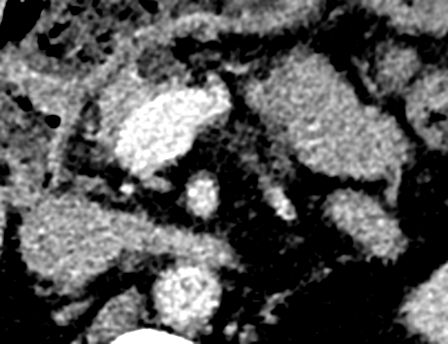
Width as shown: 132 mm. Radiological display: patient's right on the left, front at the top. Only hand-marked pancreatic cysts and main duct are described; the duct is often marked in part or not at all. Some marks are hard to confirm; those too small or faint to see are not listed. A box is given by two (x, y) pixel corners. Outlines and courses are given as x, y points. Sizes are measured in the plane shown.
Contrast-enhanced CT of the pancreas, axial slice, 3 mm slab, field limited to the pancreas and its surroundings, abdominal window (level 60, width 250 HU).
- Cysts: This slice shows a cystic lesion in the pancreas, about 12 x 10 mm.
- Measurements: Its attenuation is about 10 HU; the surrounding tissue measures about 70 HU.
- Position: Cyst: (137, 48)-(175, 83).
- Impression: Cystic lesion in the pancreas.